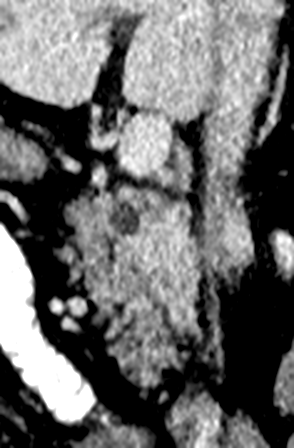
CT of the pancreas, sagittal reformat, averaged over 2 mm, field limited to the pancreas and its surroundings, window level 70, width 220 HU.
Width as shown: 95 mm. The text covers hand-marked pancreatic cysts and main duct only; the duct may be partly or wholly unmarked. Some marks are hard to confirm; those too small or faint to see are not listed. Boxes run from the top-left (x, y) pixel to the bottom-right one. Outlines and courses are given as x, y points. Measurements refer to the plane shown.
On this image: This plane shows a cyst in the pancreas, about 12 by 10 mm. It measures about 25 HU, against about 95 HU in the tissue around it. Position of the cyst: (111, 201) to (139, 235).
Conclusion: Cyst in the pancreas.